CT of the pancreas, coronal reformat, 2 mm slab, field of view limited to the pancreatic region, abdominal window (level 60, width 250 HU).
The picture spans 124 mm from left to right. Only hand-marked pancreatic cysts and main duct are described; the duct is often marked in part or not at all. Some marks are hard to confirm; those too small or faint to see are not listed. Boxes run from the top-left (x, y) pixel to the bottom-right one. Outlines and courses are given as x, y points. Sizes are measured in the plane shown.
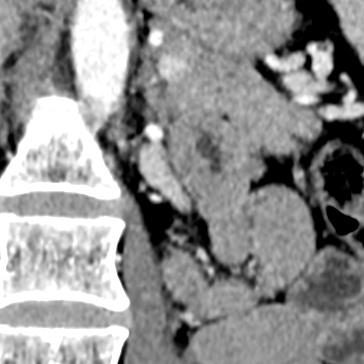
- Cysts: A cystic lesion is seen in the pancreas; it measures about 15 x 8 mm here.
- Measurements: It measures about 10 HU. It lies about 14 mm from the main duct.
- Main duct: The main pancreatic duct is cut across, about 2 mm wide.
- Position: The edge of the cyst runs through 203,132 207,133 213,139 218,141 219,157 221,162 221,169 219,172 211,173 209,171 207,167 207,158 202,155 196,147 196,143. Main duct at (218, 89).
- Impression: Pancreatic cystic lesion. Main pancreatic duct up to about 2 mm in this view.